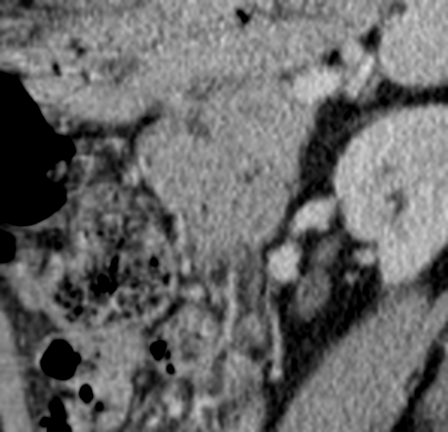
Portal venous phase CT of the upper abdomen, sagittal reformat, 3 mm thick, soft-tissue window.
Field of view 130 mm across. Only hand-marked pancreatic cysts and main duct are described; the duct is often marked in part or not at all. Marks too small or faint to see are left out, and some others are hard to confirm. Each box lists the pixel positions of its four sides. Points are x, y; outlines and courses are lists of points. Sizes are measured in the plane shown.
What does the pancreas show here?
No pancreatic cyst is seen on this plane. The main duct crosses this plane, about 2 mm in diameter. Position of the main duct: (247, 111).